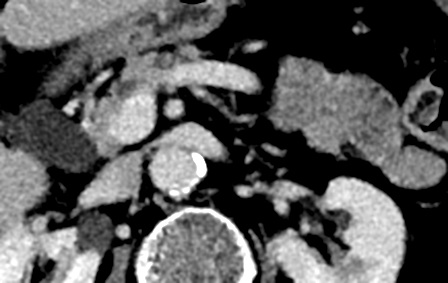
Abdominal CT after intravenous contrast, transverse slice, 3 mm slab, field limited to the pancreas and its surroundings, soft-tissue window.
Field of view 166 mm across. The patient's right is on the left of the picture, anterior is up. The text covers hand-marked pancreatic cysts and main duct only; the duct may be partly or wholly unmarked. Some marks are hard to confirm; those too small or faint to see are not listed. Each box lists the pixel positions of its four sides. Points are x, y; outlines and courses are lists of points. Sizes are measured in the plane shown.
The main pancreatic duct is cut across, about 4 mm wide. Main duct: (129, 85).